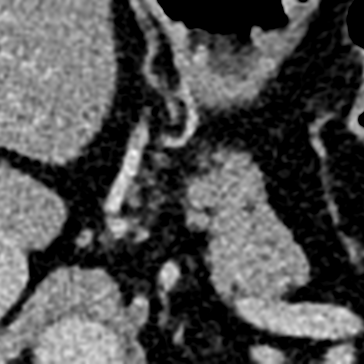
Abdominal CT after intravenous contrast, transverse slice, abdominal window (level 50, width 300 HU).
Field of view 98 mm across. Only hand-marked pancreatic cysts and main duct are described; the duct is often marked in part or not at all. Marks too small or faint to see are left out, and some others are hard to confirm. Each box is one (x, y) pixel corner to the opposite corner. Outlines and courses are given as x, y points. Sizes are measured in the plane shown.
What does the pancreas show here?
Pancreatic cystic lesion, about 3 mm in this plane. Cyst: (249, 206).